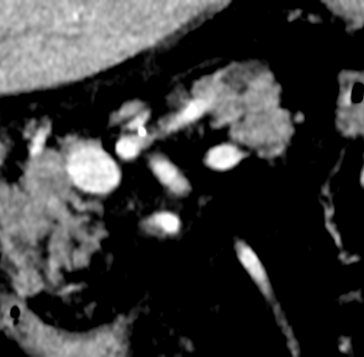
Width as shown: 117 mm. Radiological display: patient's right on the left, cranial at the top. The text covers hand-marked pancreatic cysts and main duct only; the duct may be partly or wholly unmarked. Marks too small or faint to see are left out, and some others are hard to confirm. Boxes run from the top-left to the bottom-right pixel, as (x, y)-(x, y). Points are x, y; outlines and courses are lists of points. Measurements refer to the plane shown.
Abdominal CT, portal venous phase, coronal reconstruction, averaged over 2 mm, soft-tissue window.
- Cysts: A cystic lesion is seen in the pancreas; it measures about 16 by 10 mm here.
- Measurements: It measures about 15 HU.
- Position: The edge of the cyst runs through (247, 59) (256, 63) (264, 63) (268, 67) (268, 71) (258, 76) (248, 76) (246, 78) (246, 89) (244, 92) (240, 93) (226, 86) (222, 82) (222, 76) (219, 69) (236, 65).
- Impression: Cystic lesion in the pancreas.